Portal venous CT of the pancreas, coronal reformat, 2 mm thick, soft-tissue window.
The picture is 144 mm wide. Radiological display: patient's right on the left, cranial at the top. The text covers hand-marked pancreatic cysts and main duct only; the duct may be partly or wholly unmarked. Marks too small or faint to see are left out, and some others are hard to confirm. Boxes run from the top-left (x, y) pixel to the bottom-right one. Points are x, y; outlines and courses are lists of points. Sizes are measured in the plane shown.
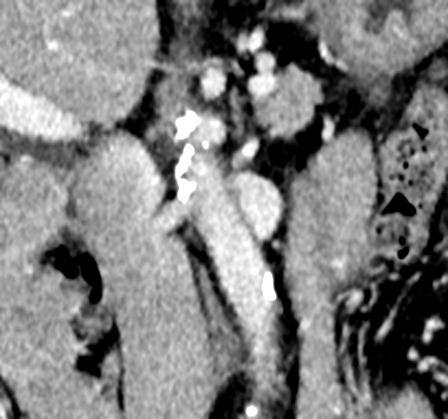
- Cysts: This plane does not pass through a cyst.
- Main duct: The main duct crosses this plane, about 3 mm in caliber.
- Position: Main duct: (293, 100).
- Impression: Main duct up to about 3 mm wide where seen.